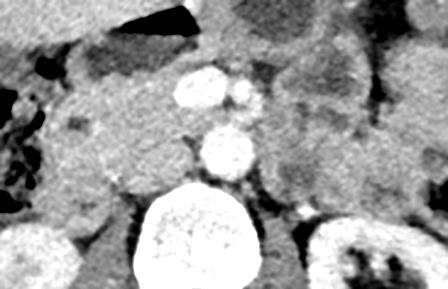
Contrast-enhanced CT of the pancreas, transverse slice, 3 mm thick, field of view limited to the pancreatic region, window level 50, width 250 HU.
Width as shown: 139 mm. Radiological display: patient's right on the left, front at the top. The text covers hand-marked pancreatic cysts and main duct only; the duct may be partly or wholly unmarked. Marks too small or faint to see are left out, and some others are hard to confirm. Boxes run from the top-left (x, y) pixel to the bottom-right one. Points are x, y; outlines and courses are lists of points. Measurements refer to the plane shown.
There is a pancreatic cystic lesion, measuring about 7 by 5 mm on this slice. Cyst at (67, 116) to (88, 131).